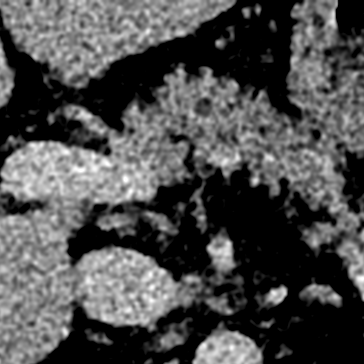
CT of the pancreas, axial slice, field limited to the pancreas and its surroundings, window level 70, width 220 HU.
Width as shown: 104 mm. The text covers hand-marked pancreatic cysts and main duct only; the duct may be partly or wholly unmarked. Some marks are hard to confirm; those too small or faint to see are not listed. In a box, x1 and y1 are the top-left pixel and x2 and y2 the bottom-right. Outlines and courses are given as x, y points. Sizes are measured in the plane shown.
Findings: There is a pancreatic cyst, measuring about 6 x 5 mm on this slice. Cyst: x1=194 y1=97 x2=212 y2=115.
IMPRESSION: Pancreatic cyst.